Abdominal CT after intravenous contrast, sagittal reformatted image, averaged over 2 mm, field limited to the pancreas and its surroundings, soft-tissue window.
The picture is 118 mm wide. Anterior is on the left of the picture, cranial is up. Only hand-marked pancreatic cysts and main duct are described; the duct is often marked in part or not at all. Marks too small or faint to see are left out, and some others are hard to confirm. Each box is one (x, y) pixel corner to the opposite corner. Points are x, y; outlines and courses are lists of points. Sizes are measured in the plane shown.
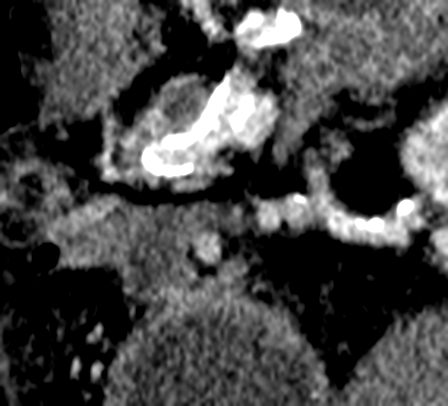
Description: This plane shows a cystic lesion in the pancreas, about 13 by 9 mm. The main duct crosses this plane, about 3 mm in caliber. The edge of the cyst runs through 193,81 198,81 194,89 194,93 199,100 197,109 184,120 178,122 167,120 161,112 161,107 170,90. Main duct: (147, 136).
Impression: Pancreatic cystic lesion. Main duct up to about 3 mm wide where seen.